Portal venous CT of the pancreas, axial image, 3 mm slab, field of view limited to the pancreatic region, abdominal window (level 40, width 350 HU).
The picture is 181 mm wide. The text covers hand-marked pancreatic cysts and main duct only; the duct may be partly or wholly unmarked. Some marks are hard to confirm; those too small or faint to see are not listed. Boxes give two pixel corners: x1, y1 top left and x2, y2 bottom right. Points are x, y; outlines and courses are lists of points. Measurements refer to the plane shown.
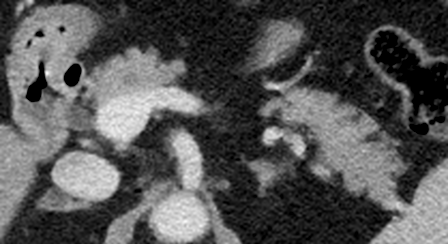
No pancreatic cyst is seen on this slice. The main duct crosses this plane, about 3 mm in diameter. Position of the main duct: (129, 78).